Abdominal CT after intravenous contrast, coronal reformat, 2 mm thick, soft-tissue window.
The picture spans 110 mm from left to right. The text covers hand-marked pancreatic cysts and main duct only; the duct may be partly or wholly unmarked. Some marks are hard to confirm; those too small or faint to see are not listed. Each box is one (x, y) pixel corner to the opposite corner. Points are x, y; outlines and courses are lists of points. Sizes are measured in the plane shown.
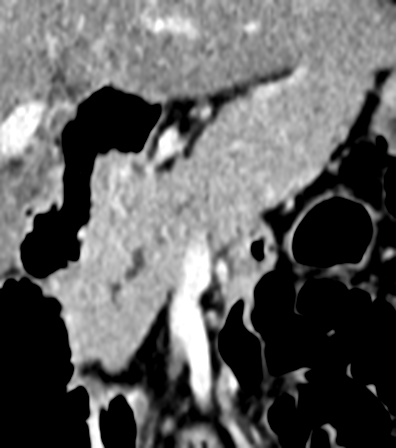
A cystic lesion is seen in the pancreas; it measures about 5 mm here. The main pancreatic duct runs in this plane for about 8 mm, about 2 mm in diameter. Cyst at (133, 249) to (142, 266). The main duct runs through 178,211 191,198.